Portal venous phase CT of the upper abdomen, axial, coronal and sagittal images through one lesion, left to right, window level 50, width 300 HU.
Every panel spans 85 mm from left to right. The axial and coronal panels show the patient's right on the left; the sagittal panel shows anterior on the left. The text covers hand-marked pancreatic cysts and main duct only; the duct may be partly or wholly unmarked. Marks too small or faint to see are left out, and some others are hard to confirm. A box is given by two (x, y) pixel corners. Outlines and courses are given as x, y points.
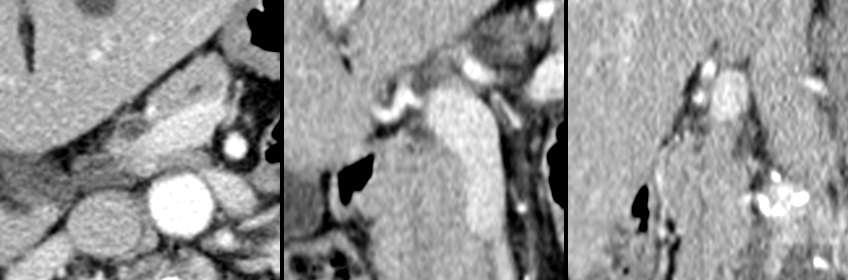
- Lesion: The three planes cross in a pancreatic cyst. On these planes it measures about 9 mm transverse, 7 mm anteroposterior and 6 mm craniocaudal. Part of it lies outside these three planes; its longest dimension is about 14 mm.
- Position: Position of the cyst on the axial panel: (120, 120)-(147, 139). Position of the cyst on the coronal panel: (403, 121)-(432, 141). Cyst on the sagittal panel: (688, 119)-(711, 135).
- Impression: 14 mm cyst in the pancreas.